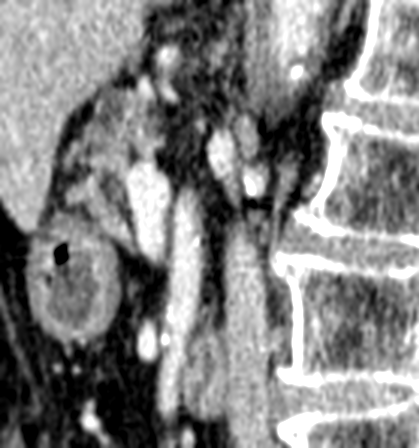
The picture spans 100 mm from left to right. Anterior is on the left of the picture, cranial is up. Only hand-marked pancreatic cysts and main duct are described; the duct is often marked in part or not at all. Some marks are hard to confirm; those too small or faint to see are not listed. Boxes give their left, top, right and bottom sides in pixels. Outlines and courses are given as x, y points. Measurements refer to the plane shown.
Abdominal CT after intravenous contrast, sagittal reformatted image, field of view limited to the pancreatic region, window level 50, width 300 HU.
Pancreatic cyst, about 13 by 6 mm in this plane. Cyst at left=82, top=104, right=114, bottom=153.